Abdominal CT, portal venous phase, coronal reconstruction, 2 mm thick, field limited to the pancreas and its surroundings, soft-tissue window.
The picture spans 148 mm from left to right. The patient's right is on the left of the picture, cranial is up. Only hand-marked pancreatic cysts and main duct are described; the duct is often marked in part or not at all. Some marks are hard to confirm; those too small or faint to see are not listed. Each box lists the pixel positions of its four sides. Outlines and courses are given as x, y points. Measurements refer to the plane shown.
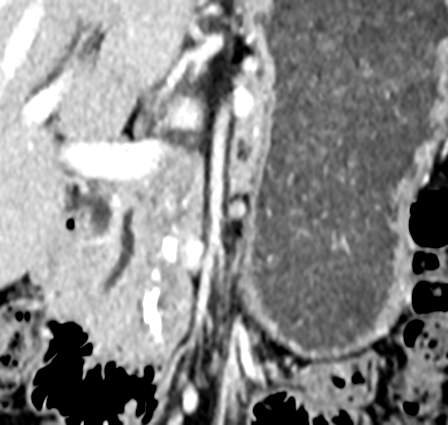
Pancreatic cystic lesion, about 8 by 5 mm in this plane. The main duct can be followed for about 30 mm on this plane, about 4 mm in diameter. Position of the cyst: left=237, top=139, right=250, bottom=161. The main duct runs through (107, 284) (122, 263) (127, 238) (130, 212).